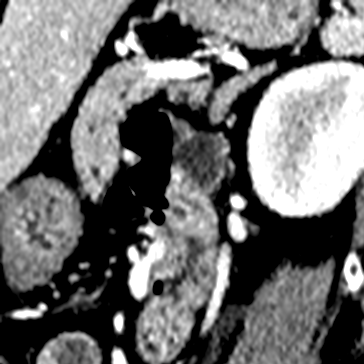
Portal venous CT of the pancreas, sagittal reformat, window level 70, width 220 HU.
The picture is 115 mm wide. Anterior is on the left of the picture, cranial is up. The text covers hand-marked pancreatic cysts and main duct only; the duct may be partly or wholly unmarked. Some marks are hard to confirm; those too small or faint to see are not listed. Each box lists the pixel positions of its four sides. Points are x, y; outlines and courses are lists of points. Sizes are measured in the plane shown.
{"cysts": "A cystic lesion is seen in the pancreas; it measures about 4 mm here.", "main duct": "The main pancreatic duct is cut across, about 2 mm in caliber.", "position": "Cyst: (95, 170). Position of the main duct: (91, 126).", "impression": "4 mm cystic lesion in the pancreas. Main duct up to about 2 mm wide where seen."}